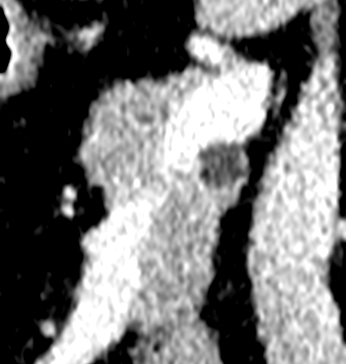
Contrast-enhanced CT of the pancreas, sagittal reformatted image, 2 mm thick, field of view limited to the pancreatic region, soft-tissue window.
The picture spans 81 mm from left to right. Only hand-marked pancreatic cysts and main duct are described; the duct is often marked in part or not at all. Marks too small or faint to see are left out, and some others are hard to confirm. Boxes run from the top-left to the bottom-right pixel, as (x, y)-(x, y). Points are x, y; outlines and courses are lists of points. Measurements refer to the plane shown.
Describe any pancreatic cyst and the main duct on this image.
A cystic lesion is seen in the pancreas; it measures about 11 by 10 mm here. Its attenuation is about 15 HU. Position of the cyst: (200, 146)-(245, 188).